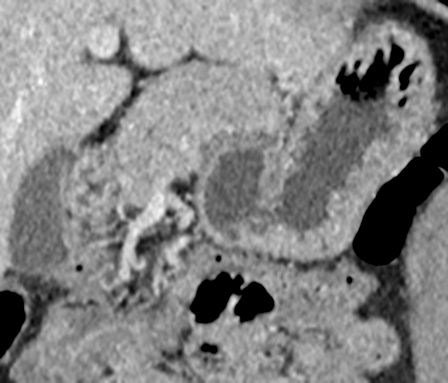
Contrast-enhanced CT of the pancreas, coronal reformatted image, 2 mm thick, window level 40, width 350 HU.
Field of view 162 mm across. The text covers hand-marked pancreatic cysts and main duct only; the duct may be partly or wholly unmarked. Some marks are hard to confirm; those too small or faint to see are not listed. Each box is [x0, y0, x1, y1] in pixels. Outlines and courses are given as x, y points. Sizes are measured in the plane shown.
The main duct crosses this plane, about 2 mm wide. Position of the main duct: (150, 131).